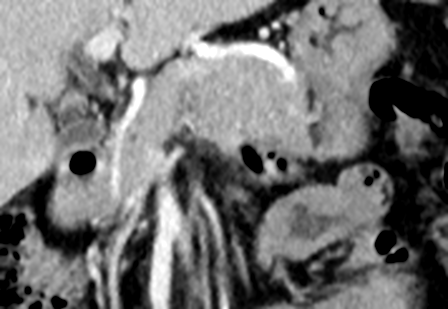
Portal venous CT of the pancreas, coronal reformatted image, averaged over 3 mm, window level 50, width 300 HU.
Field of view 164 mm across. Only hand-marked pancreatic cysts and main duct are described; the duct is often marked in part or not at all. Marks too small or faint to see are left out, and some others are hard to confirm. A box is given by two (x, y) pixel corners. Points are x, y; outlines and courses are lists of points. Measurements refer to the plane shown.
{"main duct": "The main duct crosses this plane, about 3 mm in caliber.", "position": "Main duct: (133, 138).", "impression": "Main duct up to about 3 mm wide where seen."}